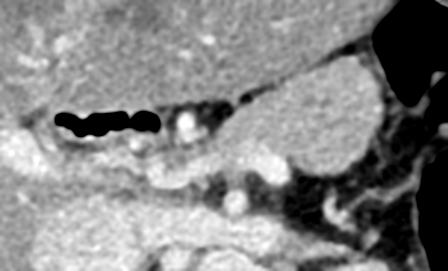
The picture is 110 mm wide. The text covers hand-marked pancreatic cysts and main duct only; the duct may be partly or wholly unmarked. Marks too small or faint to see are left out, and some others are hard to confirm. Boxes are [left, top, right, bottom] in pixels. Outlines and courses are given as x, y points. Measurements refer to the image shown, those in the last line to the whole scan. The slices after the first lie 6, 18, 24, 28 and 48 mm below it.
Portal venous CT of the pancreas, series of 6 axial images, cranial to caudal, soft-tissue window.
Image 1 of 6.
No pancreatic cyst is seen on this slice. The main duct can be followed for about 7 mm on this slice, about 2 mm wide. The main duct runs through 309,101 323,102.
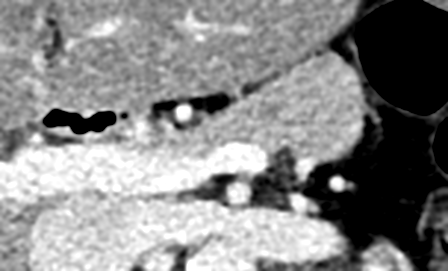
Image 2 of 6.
No pancreatic cyst is seen on this slice. The main duct crosses this plane, about 2 mm in diameter. Main duct at (271, 109).
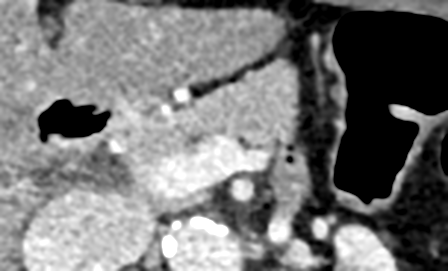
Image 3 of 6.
No pancreatic cyst is seen on this slice. The main duct crosses this plane, about 2 mm wide. Main duct: (194, 139).
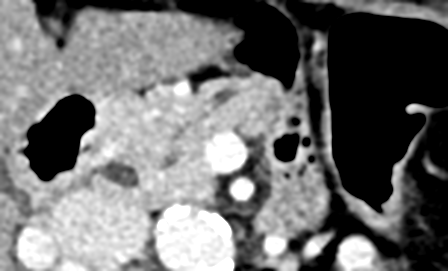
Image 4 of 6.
The main duct crosses this plane, about 3 mm wide. Main duct: (171, 160).
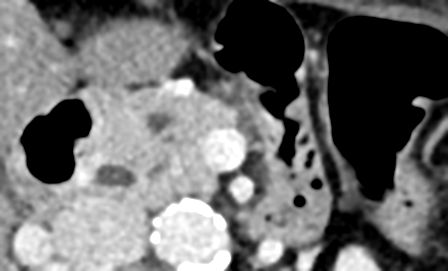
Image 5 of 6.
A cystic lesion is seen in the pancreas; it measures about 6 x 5 mm here. The main pancreatic duct is cut across, about 3 mm in diameter. Cyst at [147, 113, 170, 131]. Position of the main duct: (159, 167).
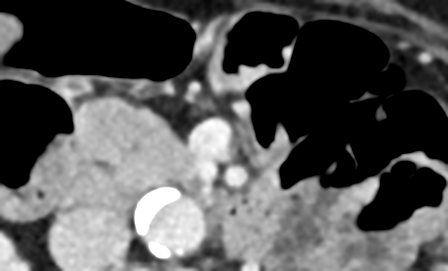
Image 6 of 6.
No pancreatic cyst is seen on this slice. The main duct crosses this plane, about 2 mm in caliber. Position of the main duct: (101, 164).
IMPRESSION: Pancreatic cystic lesion, up to 9 mm. The main duct measures up to about 3 mm.